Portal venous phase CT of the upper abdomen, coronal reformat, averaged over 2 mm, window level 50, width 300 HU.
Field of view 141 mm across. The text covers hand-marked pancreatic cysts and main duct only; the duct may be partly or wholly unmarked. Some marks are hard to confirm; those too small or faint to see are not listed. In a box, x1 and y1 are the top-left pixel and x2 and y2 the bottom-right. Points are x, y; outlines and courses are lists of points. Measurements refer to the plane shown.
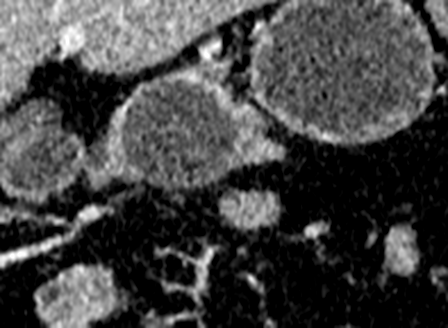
A cystic lesion is seen in the pancreas; it measures about 37 by 34 mm here. Its attenuation is about 5 HU. Cyst at x1=122 y1=80 x2=238 y2=190.